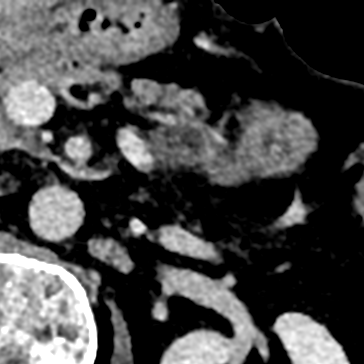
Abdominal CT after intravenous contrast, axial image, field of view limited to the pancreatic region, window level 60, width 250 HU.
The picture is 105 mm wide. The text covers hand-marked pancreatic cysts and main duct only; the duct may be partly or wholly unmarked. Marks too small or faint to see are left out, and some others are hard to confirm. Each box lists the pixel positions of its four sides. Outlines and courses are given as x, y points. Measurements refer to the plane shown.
On this image: Pancreatic cyst, about 14 x 8 mm in this plane. Cyst at left=160, top=124, right=207, bottom=153.
IMPRESSION: Pancreatic cyst.